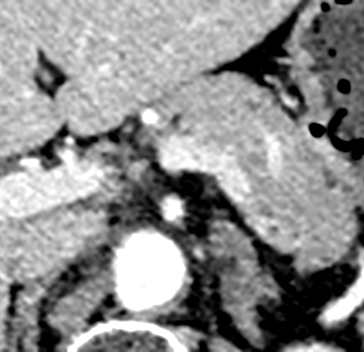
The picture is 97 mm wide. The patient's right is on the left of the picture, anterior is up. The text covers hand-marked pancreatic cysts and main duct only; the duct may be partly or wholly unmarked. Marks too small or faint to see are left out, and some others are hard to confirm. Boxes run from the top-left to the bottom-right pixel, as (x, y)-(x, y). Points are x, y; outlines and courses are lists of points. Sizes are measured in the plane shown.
Portal venous phase CT of the upper abdomen, axial image, soft-tissue window.
FINDINGS: This slice shows a cyst in the pancreas, about 4 mm. Cyst: (175, 118).
Summary: Pancreatic cyst.